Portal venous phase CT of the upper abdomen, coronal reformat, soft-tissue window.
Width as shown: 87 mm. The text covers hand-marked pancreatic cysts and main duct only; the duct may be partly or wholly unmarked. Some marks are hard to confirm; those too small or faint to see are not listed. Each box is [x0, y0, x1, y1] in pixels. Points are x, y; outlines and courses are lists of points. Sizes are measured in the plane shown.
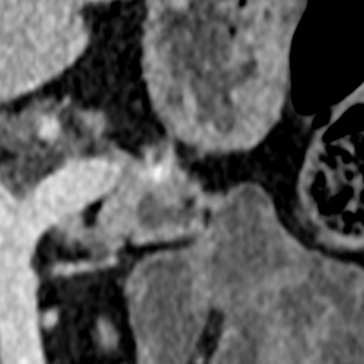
This plane shows a cystic lesion in the pancreas, about 10 x 8 mm. It measures about 15 HU. The edge of the cyst runs through 146,195 153,196 166,207 172,209 175,213 174,218 161,225 147,226 142,224 137,216 137,208.